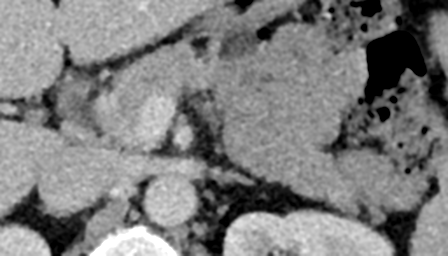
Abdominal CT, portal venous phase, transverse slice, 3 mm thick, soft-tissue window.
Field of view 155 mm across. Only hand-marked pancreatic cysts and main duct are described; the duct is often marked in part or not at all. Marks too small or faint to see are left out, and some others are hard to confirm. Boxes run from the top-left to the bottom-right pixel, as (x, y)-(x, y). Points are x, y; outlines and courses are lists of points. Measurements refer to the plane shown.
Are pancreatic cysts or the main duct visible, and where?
Pancreatic cystic lesion, about 9 by 8 mm in this plane. Cyst at (230, 34)-(255, 56).